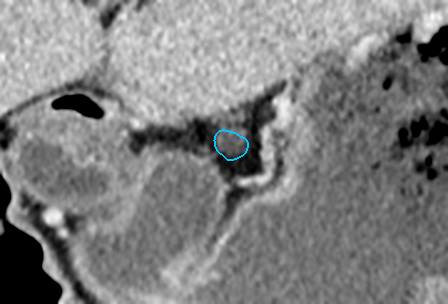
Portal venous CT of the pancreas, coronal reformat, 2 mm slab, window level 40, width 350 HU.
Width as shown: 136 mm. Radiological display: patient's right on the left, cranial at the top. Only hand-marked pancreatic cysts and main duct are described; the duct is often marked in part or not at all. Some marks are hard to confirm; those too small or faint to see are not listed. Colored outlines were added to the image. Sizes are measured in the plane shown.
- Outlines: The structure outlined in blue is a cystic lesion of the pancreas.
- Cysts: A cyst is seen in the pancreas; it measures about 10 by 8 mm here.
- Measurements: It measures about -10 HU.
- Impression: Cyst in the pancreas.